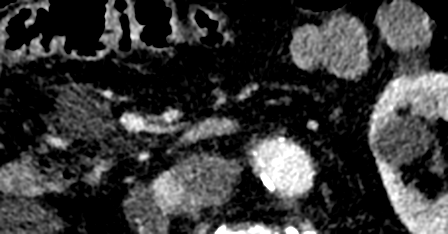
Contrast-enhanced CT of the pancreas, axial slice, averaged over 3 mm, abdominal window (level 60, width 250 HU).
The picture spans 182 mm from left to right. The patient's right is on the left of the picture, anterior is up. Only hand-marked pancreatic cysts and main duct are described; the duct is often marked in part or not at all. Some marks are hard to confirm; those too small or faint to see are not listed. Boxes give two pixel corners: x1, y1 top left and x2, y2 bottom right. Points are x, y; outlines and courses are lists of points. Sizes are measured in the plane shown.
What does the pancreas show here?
This slice shows a cystic lesion in the pancreas, about 23 x 20 mm. Cyst at x1=57 y1=88 x2=112 y2=140.